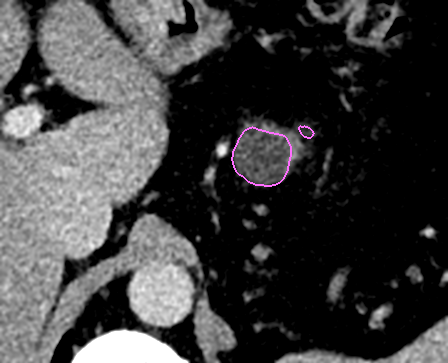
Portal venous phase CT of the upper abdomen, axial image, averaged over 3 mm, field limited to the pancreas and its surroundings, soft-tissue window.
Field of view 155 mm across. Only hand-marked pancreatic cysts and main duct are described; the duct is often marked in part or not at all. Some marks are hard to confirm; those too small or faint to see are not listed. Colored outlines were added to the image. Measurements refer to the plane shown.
The structure outlined in pink is a cystic lesion of the pancreas. A single pancreatic lesion appears as two separate cystic areas that join on other planes. From left to right on the picture: The first is about 2.1 x 2.0 cm. The second measures about 5 mm.